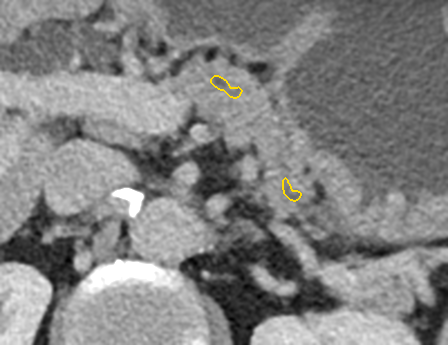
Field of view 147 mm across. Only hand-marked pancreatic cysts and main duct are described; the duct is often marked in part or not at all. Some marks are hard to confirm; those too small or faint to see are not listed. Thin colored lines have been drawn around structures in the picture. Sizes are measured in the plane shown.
Abdominal CT, portal venous phase, axial image, averaged over 3 mm, abdominal window (level 40, width 350 HU).
Findings: The structure outlined in yellow is the main pancreatic duct. No pancreatic cyst is seen on this slice. The main duct is cut in two separate segments on this slice, about 4 mm wide.
Conclusion: Main pancreatic duct up to about 4 mm in this view.